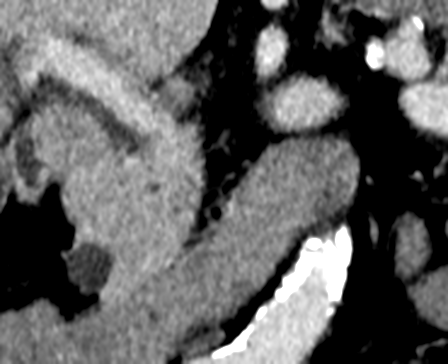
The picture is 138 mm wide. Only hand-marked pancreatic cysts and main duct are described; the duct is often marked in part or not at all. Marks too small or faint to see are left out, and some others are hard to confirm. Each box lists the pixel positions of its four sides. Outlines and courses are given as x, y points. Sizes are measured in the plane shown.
CT of the pancreas, coronal reformatted image, 2 mm thick, field of view limited to the pancreatic region, abdominal window (level 70, width 220 HU).
A cyst is seen in the pancreas; it measures about 16 x 15 mm here. It measures about 10 HU. The main pancreatic duct is cut across, about 3 mm in diameter. Cyst: left=66, top=244, right=114, bottom=293. Main duct: (153, 187).